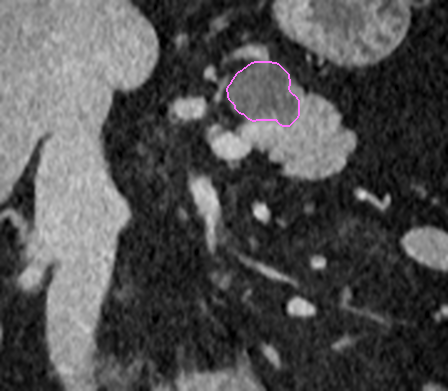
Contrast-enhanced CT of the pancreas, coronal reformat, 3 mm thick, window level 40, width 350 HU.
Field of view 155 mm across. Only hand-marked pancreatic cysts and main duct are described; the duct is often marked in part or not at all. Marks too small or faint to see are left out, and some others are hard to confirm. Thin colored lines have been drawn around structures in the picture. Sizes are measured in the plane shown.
Description: The structure outlined in pink is a cystic lesion of the pancreas. There is a pancreatic cystic lesion, measuring about 26 x 21 mm on this plane. It measures about 10 HU.
Summary: Cystic lesion in the pancreas.